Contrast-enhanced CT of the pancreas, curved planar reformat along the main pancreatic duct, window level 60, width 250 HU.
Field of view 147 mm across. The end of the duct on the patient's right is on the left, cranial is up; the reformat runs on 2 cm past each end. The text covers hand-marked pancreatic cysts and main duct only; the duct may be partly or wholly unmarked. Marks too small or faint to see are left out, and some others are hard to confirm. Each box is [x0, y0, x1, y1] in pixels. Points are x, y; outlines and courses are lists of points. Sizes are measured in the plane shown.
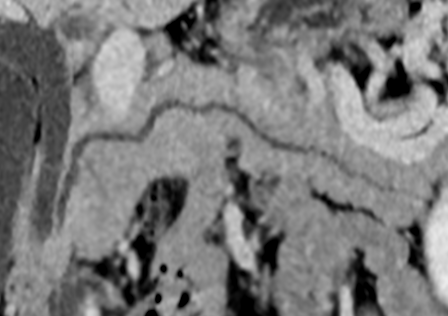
- Cysts: Pancreatic cystic lesion, about 7 by 5 mm in this plane. It lies caudal to the duct, in the middle third of the reformat.
- Measurements: The distance from it to the main pancreatic duct is about 4 mm.
- Main duct: The main pancreatic duct can be followed for about 120 mm in one stretch, and two shorter segments are also cut; it is about 3 mm wide.
- Position: Cyst at [225, 130, 239, 151]. The first duct segment runs through 60,212 81,144 152,116 221,107 287,147 350,172. Course of the second duct segment: 365,178 380,188. Third duct segment: (390, 188).
- Impression: Pancreatic cystic lesion, up to 7 mm. Main duct up to about 3 mm wide where seen.